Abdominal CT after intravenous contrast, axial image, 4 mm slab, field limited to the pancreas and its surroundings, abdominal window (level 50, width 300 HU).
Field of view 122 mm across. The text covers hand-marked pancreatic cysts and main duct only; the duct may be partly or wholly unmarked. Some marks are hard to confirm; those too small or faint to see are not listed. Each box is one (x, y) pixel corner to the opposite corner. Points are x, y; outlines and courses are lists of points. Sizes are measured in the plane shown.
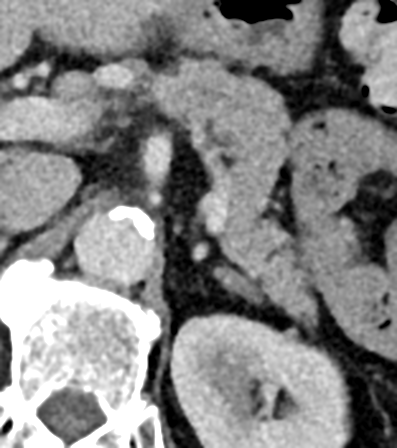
Description: No pancreatic cyst is seen on this slice. The main pancreatic duct runs in this plane for about 8 mm, about 2 mm wide. Course of the main duct: 203,91 219,95.
Impression: Main duct up to about 2 mm wide where seen.